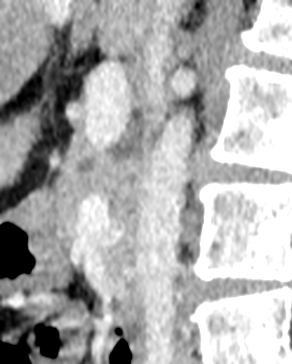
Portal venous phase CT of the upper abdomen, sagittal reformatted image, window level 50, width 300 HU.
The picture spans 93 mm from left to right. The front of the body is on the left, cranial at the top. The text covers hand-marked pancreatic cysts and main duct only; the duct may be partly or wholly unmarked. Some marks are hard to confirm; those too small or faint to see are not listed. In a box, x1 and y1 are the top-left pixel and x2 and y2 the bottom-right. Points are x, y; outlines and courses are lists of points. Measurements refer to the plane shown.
On this image: This plane shows a cystic lesion in the pancreas, about 16 x 9 mm. It measures about 55 HU. The main pancreatic duct is cut across, about 5 mm in caliber. Position of the cyst: x1=106 y1=127 x2=145 y2=165. Main duct: (87, 163).
Conclusion: Pancreatic cystic lesion. Main pancreatic duct up to about 5 mm in this view.